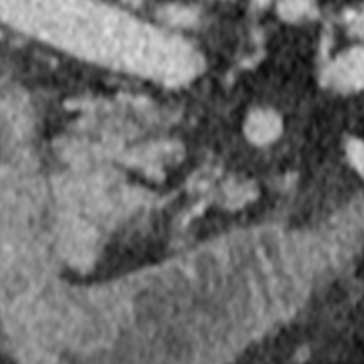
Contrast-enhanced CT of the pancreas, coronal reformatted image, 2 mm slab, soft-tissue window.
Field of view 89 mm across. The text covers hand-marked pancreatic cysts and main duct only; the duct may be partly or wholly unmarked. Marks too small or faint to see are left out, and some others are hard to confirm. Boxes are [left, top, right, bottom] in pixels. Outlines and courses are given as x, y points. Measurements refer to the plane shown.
This plane shows a cyst in the pancreas, about 9 x 5 mm. The edge of the cyst runs through 130,108 146,115 148,124 156,132 153,136 136,134 126,118 126,112.